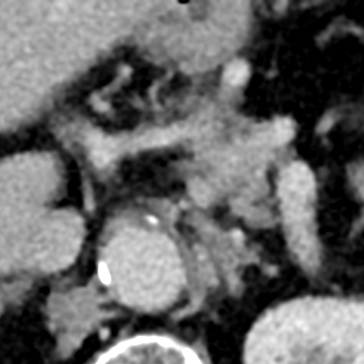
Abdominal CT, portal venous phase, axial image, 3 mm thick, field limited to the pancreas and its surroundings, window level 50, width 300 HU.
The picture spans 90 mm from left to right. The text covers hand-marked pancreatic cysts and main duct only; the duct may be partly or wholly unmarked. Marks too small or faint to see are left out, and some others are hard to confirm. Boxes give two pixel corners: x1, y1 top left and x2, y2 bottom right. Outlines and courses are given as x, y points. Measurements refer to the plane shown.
{"cysts": "There is a pancreatic cyst, measuring about 4 mm on this slice.", "position": "Position of the cyst: (212, 89).", "impression": "Cyst in the pancreas."}